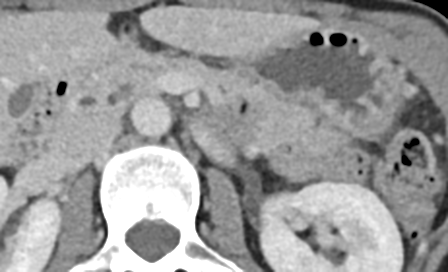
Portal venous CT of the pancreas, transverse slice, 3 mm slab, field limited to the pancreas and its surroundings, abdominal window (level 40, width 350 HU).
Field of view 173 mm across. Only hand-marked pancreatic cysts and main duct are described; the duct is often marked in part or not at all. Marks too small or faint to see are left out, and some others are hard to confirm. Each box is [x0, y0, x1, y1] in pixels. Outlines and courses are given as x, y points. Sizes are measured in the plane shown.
- Cysts: Pancreatic cyst, about 4 mm in this plane.
- Main duct: The main pancreatic duct is cut across, about 3 mm wide.
- Position: Cyst at (126, 89). Position of the main duct: (133, 66).
- Impression: Pancreatic cyst. Main pancreatic duct up to about 3 mm in this view.